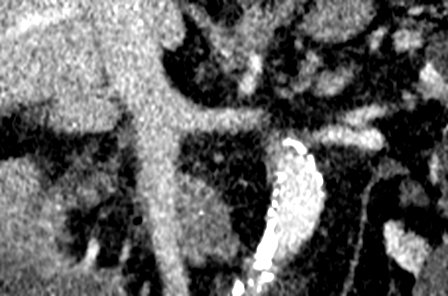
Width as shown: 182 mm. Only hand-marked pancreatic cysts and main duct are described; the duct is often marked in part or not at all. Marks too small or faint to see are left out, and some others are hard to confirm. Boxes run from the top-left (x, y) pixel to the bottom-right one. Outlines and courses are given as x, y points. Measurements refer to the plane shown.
Portal venous phase CT of the upper abdomen, coronal reformat, 2 mm thick, field limited to the pancreas and its surroundings, soft-tissue window.
A single pancreatic lesion appears as three separate cystic areas that join on other planes. From left to right on the picture: The first measures about 6 x 2 mm. The second is about 4 mm. The third measures about 6 by 2 mm. Position of the first part: (76, 163) to (90, 167). Second part at (90, 150). Position of the third part: (100, 163) to (113, 167).